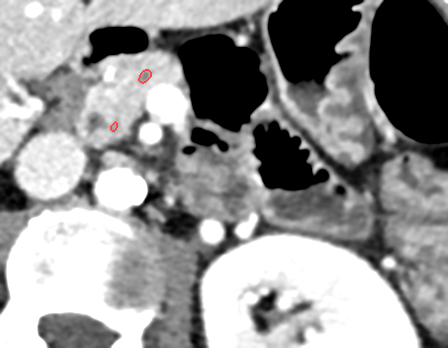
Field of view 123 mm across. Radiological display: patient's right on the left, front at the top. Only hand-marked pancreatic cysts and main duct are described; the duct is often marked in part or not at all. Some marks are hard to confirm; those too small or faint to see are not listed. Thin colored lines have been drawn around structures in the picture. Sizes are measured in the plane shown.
Abdominal CT, portal venous phase, axial image, 3 mm slab, soft-tissue window.
On this image: The red outline marks the main pancreatic duct. No pancreatic cyst is seen on this slice. The main pancreatic duct is cut across, about 2 mm in caliber.
IMPRESSION: Main pancreatic duct up to about 2 mm in this view.